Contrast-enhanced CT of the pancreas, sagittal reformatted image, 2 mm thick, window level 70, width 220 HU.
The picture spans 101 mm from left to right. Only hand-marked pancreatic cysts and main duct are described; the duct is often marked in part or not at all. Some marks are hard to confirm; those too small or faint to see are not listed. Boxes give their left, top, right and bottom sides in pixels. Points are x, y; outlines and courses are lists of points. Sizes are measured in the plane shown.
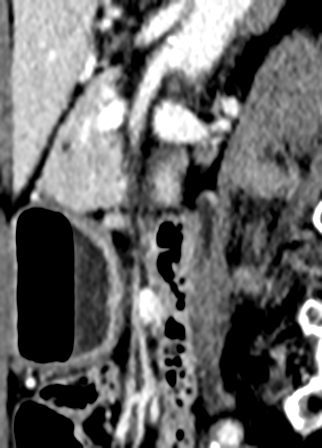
No pancreatic cyst is seen on this plane. The main pancreatic duct is cut across, about 4 mm in caliber. Position of the main duct: (66, 145).